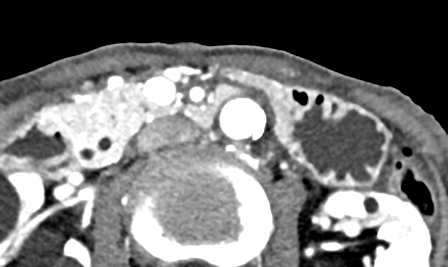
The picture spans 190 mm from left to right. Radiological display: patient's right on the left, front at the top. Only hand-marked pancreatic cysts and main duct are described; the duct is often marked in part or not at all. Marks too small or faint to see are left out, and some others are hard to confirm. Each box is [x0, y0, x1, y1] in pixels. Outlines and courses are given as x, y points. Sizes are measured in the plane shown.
Contrast-enhanced CT of the pancreas, axial image, 3 mm slab, window level 70, width 220 HU.
Findings: The main duct crosses this plane, about 5 mm in caliber. Position of the main duct: (105, 143).
Impression: Main pancreatic duct up to about 5 mm in this view.